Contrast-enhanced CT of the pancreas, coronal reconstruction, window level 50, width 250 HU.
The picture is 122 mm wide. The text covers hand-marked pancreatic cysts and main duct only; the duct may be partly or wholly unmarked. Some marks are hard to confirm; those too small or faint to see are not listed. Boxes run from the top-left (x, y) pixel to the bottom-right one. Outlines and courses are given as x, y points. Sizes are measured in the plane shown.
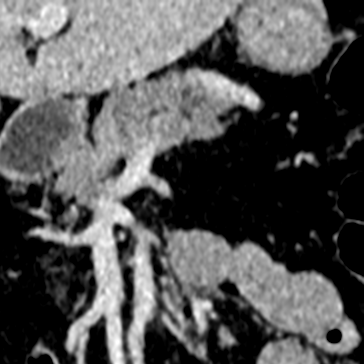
Findings: This plane shows a cyst in the pancreas, about 4 mm. Cyst at (185, 113).
Summary: Pancreatic cyst, up to 4 mm.